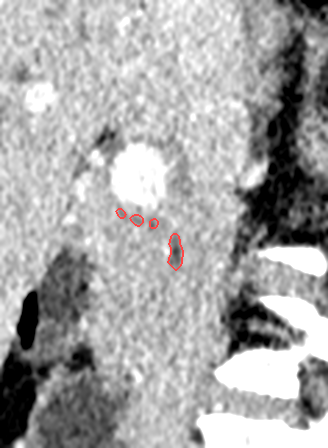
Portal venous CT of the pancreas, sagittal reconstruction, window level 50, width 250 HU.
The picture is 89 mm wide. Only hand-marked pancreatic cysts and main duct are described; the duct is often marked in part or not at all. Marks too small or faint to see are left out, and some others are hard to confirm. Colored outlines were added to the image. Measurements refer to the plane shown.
{"outlines": "The structure outlined in red is the main pancreatic duct.", "cysts": "No pancreatic cyst is seen on this plane.", "main duct": "The main duct is cut in two separate segments on this plane, about 3 mm wide.", "impression": "Main duct up to about 3 mm wide where seen."}